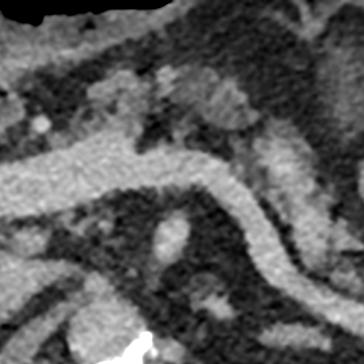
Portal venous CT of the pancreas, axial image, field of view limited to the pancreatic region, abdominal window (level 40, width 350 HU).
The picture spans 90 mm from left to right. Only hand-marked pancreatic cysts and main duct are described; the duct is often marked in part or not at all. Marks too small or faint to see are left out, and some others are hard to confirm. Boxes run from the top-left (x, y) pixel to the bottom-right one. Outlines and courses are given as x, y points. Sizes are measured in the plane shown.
Pancreatic cyst, about 12 x 11 mm in this plane. Its attenuation is about 0 HU. Cyst at (171, 63) to (214, 105).